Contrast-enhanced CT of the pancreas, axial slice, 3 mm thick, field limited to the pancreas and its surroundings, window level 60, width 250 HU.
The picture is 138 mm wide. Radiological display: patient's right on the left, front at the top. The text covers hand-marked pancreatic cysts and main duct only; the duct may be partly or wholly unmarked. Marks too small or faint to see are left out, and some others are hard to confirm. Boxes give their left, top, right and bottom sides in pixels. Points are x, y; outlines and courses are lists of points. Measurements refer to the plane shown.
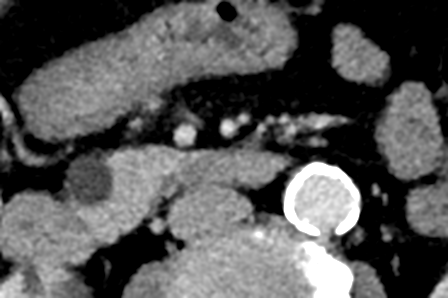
FINDINGS: A cyst is seen in the pancreas; it measures about 1.7 x 1.5 cm here. It measures about 10 HU. The edge of the cyst runs through (83, 154) (99, 154) (110, 169) (112, 177) (112, 189) (108, 197) (101, 202) (90, 206) (85, 206) (78, 202) (68, 189) (67, 184) (67, 171) (69, 167) (78, 156).
Summary: Pancreatic cyst.